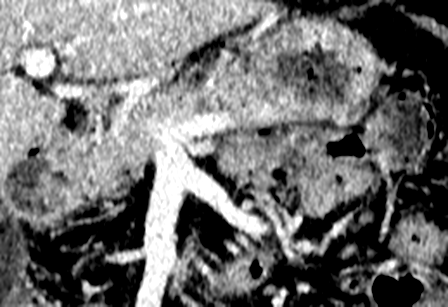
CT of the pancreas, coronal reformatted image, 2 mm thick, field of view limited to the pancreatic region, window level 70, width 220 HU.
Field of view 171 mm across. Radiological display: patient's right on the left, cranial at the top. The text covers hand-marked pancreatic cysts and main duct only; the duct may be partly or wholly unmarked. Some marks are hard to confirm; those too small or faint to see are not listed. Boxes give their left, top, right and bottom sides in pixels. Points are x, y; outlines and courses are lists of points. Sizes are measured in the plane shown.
On this image: There is a pancreatic cyst, measuring about 18 by 7 mm on this plane. Its attenuation is about 0 HU. Outline of the cyst: (214, 45) (219, 45) (221, 52) (220, 56) (211, 66) (206, 69) (205, 76) (199, 85) (195, 86) (192, 82) (192, 74) (197, 71) (203, 64) (203, 60) (198, 56) (198, 54).
Summary: Pancreatic cyst, up to 18 mm.